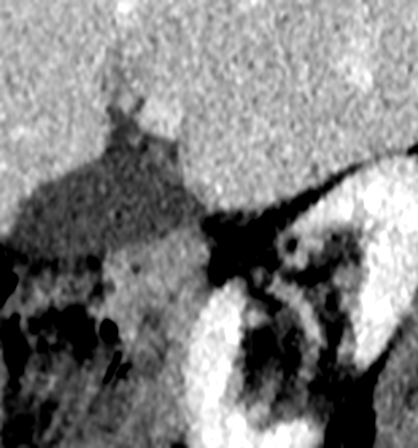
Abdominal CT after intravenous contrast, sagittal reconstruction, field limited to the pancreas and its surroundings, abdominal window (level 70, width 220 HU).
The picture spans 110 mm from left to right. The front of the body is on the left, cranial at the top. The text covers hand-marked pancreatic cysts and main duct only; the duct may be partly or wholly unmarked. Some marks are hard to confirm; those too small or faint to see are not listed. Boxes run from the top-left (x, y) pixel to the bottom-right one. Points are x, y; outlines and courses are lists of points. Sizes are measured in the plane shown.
{"cysts": "This plane does not pass through a cyst.", "main duct": "The main duct crosses this plane, about 4 mm wide.", "position": "Main duct at (139, 265).", "impression": "Main pancreatic duct up to about 4 mm in this view."}